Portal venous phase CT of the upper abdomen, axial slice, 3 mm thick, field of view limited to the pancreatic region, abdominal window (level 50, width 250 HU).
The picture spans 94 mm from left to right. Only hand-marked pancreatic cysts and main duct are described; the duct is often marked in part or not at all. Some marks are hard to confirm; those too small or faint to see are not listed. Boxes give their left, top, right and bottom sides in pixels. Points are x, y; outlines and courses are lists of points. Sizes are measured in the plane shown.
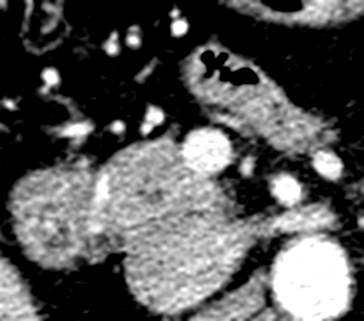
On this image: This slice shows a cyst in the pancreas, about 3 mm. Cyst: (156, 195).
Impression: Cyst in the pancreas.